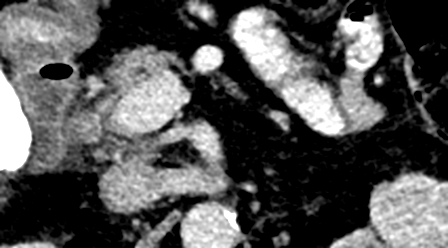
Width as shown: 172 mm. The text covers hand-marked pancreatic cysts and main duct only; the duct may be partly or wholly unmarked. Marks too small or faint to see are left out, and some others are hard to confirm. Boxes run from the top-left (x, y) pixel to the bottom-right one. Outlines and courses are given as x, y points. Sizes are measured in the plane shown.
Portal venous phase CT of the upper abdomen, axial image, 3 mm thick, field limited to the pancreas and its surroundings, window level 60, width 250 HU.
Findings: No pancreatic cyst is seen on this slice. The main duct crosses this plane, about 3 mm in caliber. Position of the main duct: (140, 69).
IMPRESSION: Main duct up to about 3 mm wide where seen.